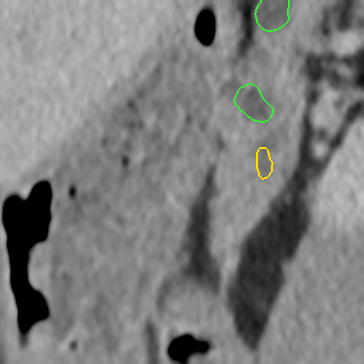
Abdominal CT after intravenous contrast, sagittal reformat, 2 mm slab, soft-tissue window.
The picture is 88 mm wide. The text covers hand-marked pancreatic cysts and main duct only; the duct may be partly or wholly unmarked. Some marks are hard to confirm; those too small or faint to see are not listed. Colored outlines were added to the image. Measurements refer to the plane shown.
The green outlines mark pancreatic cysts. The structure outlined in yellow is the main pancreatic duct. Two pancreatic cystic lesions are seen on this plane. From left to right on the picture: The first measures about 10 by 6 mm. The second is about 9 x 8 mm. The picture's edge cuts through the second. The attenuation of the second is about 5 HU. The main duct crosses this plane, about 3 mm wide.